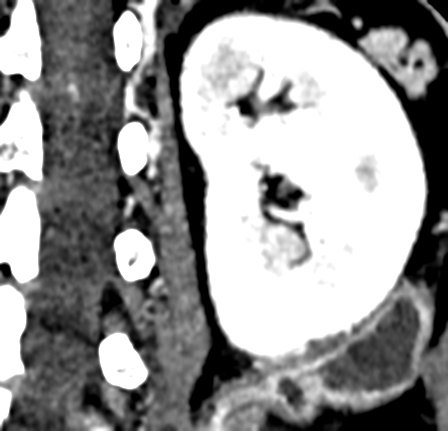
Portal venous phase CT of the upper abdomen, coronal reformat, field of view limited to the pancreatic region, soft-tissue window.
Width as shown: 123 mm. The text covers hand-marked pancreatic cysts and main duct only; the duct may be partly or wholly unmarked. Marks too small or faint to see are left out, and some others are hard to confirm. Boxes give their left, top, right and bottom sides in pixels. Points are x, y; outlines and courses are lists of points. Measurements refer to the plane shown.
Findings: Pancreatic cystic lesion, about 4 mm in this plane. Position of the cyst: (418, 64).
IMPRESSION: 4 mm cystic lesion in the pancreas.